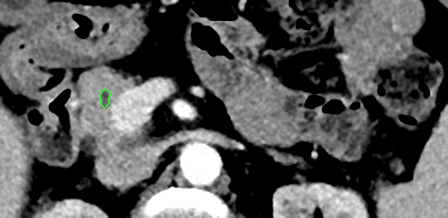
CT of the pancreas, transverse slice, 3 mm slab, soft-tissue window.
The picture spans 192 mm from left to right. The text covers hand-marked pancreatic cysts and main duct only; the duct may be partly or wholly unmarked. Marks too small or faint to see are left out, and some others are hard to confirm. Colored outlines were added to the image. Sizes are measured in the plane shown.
On this image: The structure outlined in green is the main pancreatic duct. No pancreatic cyst is seen on this slice. The main pancreatic duct is cut across, about 3 mm in diameter.
Impression: Main duct up to about 3 mm wide where seen.